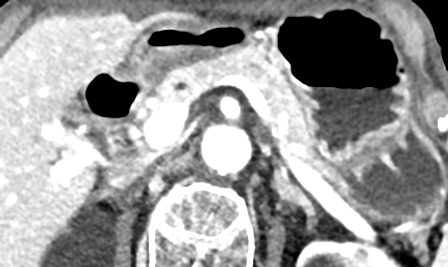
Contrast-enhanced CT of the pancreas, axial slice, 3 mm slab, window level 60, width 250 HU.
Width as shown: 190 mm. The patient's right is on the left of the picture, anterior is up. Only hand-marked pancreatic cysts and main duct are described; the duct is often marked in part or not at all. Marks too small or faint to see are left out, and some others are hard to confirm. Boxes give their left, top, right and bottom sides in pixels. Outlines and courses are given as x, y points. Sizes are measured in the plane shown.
Findings: There is a pancreatic cyst, measuring about 5 mm on this slice. The main pancreatic duct is cut across, about 4 mm in diameter. Cyst at (126, 142). Position of the main duct: (181, 85).
IMPRESSION: Pancreatic cyst. Main pancreatic duct up to about 4 mm in this view.